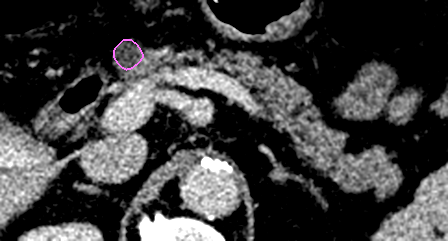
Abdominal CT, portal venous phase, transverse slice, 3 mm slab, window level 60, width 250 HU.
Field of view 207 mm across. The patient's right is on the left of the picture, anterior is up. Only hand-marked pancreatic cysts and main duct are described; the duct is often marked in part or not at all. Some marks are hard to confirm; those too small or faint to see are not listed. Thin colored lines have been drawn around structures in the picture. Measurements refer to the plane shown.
On this image: The pink outline marks a pancreatic cyst. A cystic lesion is seen in the pancreas; it measures about 13 mm here. Its attenuation is about 10 HU.
Summary: Pancreatic cystic lesion.